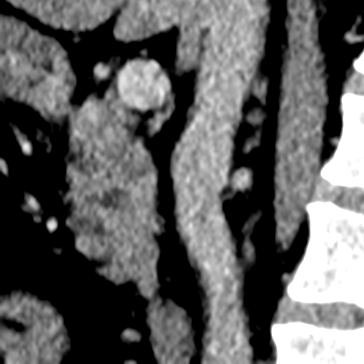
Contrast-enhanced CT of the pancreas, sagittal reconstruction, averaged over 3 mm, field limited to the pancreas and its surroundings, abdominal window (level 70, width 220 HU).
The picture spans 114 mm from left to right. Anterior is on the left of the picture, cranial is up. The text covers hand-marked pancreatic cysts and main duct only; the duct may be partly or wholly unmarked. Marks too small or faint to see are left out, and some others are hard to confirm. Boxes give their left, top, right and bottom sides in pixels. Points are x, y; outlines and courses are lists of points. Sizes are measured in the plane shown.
{"cysts": "This plane shows two cysts in the pancreas. They are listed from left to right on the picture. The first measures about 9 x 4 mm. The second measures about 8 x 6 mm.", "measurements": "The attenuation of the second is about 20 HU; the surrounding tissue measures about 75 HU.", "position": "First cyst at left=77, top=218, right=102, bottom=233. Second cyst at left=100, top=187, right=123, bottom=209.", "impression": "Two cystic lesions of the pancreas on this image."}